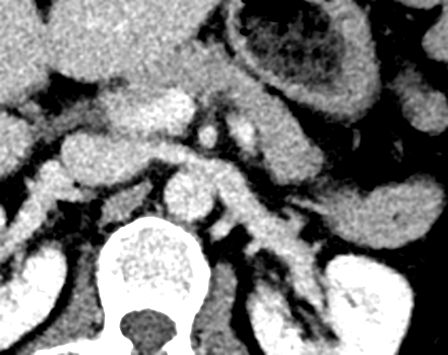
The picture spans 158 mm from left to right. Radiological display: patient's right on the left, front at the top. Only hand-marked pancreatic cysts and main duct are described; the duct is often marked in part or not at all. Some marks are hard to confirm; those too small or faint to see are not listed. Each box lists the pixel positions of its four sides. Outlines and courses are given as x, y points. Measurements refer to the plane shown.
Abdominal CT after intravenous contrast, axial slice, 4 mm slab, window level 60, width 250 HU.
Findings: This slice does not pass through a cyst. The main pancreatic duct is cut across, about 3 mm in diameter. Main duct at (167, 85).
Conclusion: Main duct up to about 3 mm wide where seen.